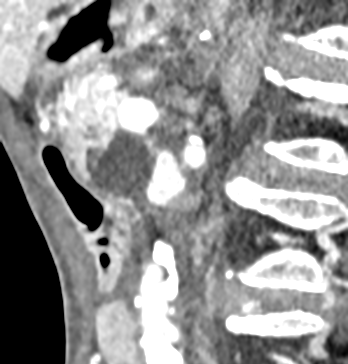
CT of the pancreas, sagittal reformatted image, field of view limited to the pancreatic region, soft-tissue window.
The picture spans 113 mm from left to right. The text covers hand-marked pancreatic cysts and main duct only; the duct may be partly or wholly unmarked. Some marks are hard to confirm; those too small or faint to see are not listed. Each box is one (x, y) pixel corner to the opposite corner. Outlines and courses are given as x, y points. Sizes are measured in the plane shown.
FINDINGS: Pancreatic cystic lesion, about 27 x 22 mm in this plane. Its attenuation is about 20 HU. It lies about 4 mm from the main duct. The main pancreatic duct is cut across, about 2 mm in caliber. Outline of the cyst: 122,129 141,141 154,159 150,180 146,188 146,198 142,207 138,207 127,195 117,190 105,189 95,185 92,182 91,176 87,170 88,149 95,148 100,152 104,151 115,134. Main duct at (92, 132).
Impression: 27 mm cystic lesion in the pancreas. Main pancreatic duct up to about 2 mm in this view.